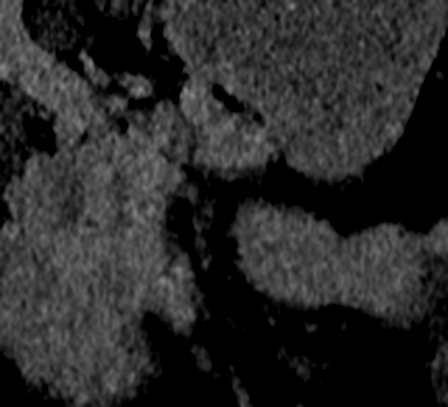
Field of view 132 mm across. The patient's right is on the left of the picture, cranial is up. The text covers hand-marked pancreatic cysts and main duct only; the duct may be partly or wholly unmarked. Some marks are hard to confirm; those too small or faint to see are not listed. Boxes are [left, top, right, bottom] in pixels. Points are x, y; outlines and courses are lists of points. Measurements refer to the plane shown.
Abdominal CT, portal venous phase, coronal reconstruction, 2 mm slab, window level 70, width 220 HU.
FINDINGS: Pancreatic cystic lesion, about 11 by 5 mm in this plane. Cyst: [98, 281, 133, 297].
Conclusion: Cystic lesion in the pancreas.